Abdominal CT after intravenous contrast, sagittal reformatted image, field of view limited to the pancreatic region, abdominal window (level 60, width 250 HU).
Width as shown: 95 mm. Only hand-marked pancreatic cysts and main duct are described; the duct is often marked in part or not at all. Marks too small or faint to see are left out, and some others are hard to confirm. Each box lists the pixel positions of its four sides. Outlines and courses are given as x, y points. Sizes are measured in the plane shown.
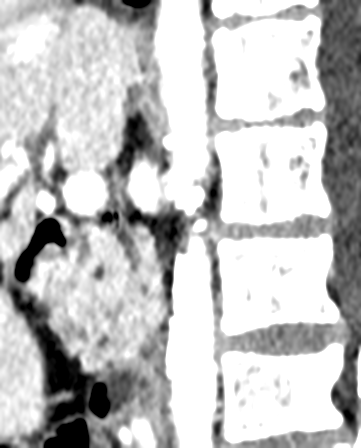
Findings: A cyst is seen in the pancreas; it measures about 5 mm here. Position of the cyst: (98, 275).
Impression: Pancreatic cyst, up to 5 mm.